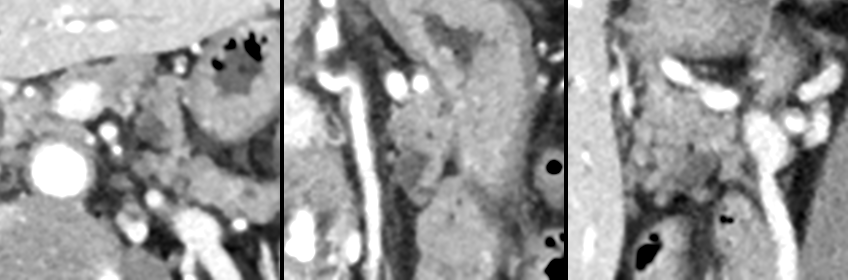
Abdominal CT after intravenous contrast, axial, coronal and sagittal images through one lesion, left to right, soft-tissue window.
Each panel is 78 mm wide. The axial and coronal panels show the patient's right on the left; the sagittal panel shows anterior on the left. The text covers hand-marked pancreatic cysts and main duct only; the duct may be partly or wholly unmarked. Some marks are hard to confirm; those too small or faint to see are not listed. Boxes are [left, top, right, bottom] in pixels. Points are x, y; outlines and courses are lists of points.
The three planes cross in a pancreatic cyst. On these planes it measures about 10 mm transverse, 11 mm anteroposterior and 13 mm craniocaudal. It measures about 15 HU. The main pancreatic duct is visible on the sagittal panel, about 2 mm wide. Outline of the cyst on the axial panel: 145,109 148,109 159,119 166,129 166,133 156,141 146,140 137,133 137,128 143,119. Outline of the cyst on the coronal panel: 412,151 427,155 429,160 420,178 413,185 409,185 396,174 395,170. The edge of the cyst on the sagittal panel runs through 689,144 693,146 697,154 707,157 710,168 705,178 698,184 693,186 685,185 677,188 671,181 671,177 685,167 687,163 686,149.